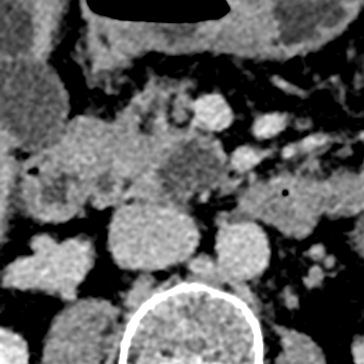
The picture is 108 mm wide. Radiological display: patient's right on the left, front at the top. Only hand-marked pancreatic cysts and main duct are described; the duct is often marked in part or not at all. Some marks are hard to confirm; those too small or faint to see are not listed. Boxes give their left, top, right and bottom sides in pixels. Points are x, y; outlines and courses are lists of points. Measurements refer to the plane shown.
Abdominal CT, portal venous phase, axial image, averaged over 3 mm, field of view limited to the pancreatic region, soft-tissue window.
{"cysts": "This slice shows two cystic lesions in the pancreas. They are listed from left to right on the picture. The first is about 5 mm. The second measures about 2.1 x 1.6 cm.", "measurements": "The attenuation of the second is about 10 HU.", "position": "First cyst at (155, 103). Position of the second cyst: left=156, top=139, right=222, bottom=197.", "impression": "Two cystic lesions of the pancreas on this image."}